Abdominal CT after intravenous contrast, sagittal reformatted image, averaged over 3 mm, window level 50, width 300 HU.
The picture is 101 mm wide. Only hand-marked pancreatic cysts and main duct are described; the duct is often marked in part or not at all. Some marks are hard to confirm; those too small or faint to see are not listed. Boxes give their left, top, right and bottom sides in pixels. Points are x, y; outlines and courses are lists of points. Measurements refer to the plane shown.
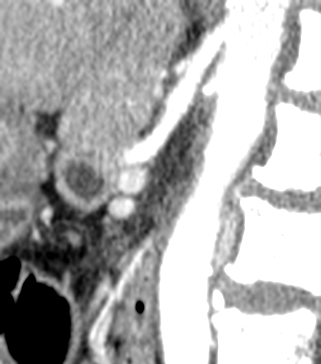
There is a pancreatic cystic lesion, measuring about 1.5 x 1.1 cm on this plane. Its attenuation is about 10 HU; the surrounding tissue measures about 80 HU. The main pancreatic duct is cut across, about 3 mm in diameter. Cyst at left=64, top=161, right=106, bottom=203. Main duct: (85, 154).